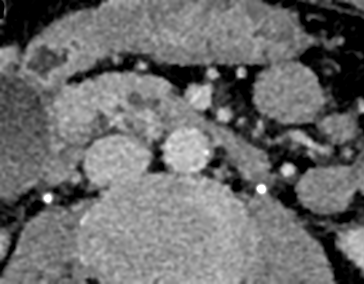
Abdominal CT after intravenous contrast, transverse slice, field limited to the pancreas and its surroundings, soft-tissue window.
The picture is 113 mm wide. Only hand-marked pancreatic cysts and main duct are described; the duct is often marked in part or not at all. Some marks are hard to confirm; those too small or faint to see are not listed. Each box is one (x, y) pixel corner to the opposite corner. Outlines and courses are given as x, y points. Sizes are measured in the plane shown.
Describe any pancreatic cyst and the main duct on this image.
This slice shows a cystic lesion in the pancreas, about 10 by 4 mm. The main duct crosses this plane, about 3 mm wide. The edge of the cyst runs through 132,92 137,93 144,100 158,100 159,103 156,112 144,104 136,106 131,104 129,101 129,95. Main duct at (118, 108).